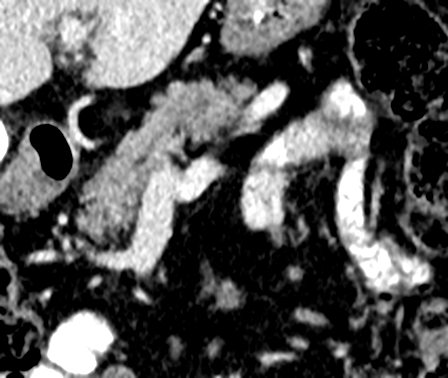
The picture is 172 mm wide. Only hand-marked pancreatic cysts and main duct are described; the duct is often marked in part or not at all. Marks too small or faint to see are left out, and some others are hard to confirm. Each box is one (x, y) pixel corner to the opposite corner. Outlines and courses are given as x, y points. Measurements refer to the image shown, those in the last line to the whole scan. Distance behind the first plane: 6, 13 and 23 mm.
Portal venous CT of the pancreas, series of 4 coronal images, anterior to posterior, soft-tissue window.
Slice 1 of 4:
No pancreatic cyst is seen on this plane. The main pancreatic duct meets this plane in three places, about 3 mm wide. First duct segment at (141, 158). Position of the second duct segment: (151, 142). Third duct segment at (204, 101).
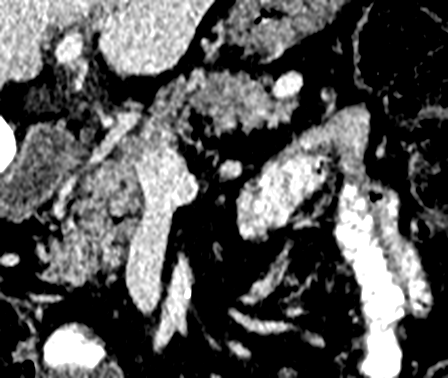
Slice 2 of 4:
This plane does not pass through a cyst. The main pancreatic duct meets this plane in two places, about 2 mm wide. Position of the first duct segment: (123, 184). Second duct segment at (238, 103).
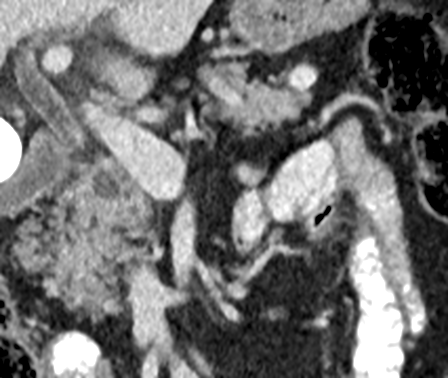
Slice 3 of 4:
A cyst is seen in the pancreas; it measures about 13 x 9 mm here. Its attenuation is about 20 HU; the surrounding tissue measures about 85 HU. The main duct crosses this plane, about 2 mm in diameter. Cyst at (92, 169) to (118, 200). Main duct at (127, 194).
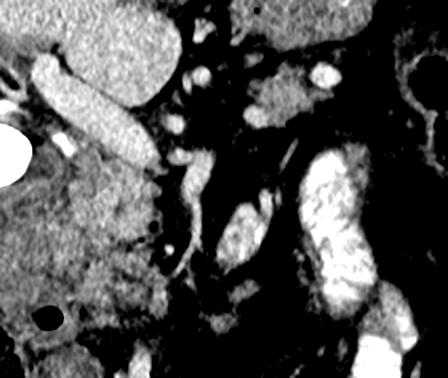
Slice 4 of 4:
No pancreatic cyst is seen on this plane. The main pancreatic duct is cut across, about 3 mm in diameter. Main duct: (120, 206).
IMPRESSION: Pancreatic cyst, up to 14 mm. Main pancreatic duct up to about 3 mm.